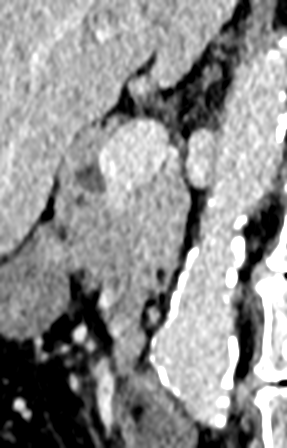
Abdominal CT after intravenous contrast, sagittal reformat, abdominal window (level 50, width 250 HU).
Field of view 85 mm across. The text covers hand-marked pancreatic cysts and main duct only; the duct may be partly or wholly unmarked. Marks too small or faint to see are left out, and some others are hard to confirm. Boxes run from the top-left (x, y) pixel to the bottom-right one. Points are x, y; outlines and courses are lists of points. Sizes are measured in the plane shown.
FINDINGS: This plane shows a cystic lesion in the pancreas, about 9 x 8 mm. The main duct crosses this plane, about 2 mm wide. Position of the cyst: (75, 163) to (105, 191). Main duct at (80, 198).
Summary: Pancreatic cystic lesion. Main duct up to about 2 mm wide where seen.